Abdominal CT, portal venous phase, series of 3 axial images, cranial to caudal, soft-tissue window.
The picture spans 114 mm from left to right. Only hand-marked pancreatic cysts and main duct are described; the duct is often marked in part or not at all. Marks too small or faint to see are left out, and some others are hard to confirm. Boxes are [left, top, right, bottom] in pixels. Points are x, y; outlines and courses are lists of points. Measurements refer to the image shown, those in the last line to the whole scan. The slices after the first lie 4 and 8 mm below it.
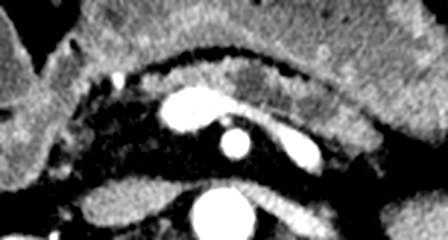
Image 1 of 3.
There is a pancreatic cyst, measuring about 2.8 x 1.1 cm on this slice. The edge of the cyst runs through 254,61 259,61 263,64 269,80 272,83 278,83 291,99 299,101 312,97 325,100 333,106 333,115 305,119 298,113 294,105 287,108 278,108 265,101 256,103 238,98 229,77 241,66.
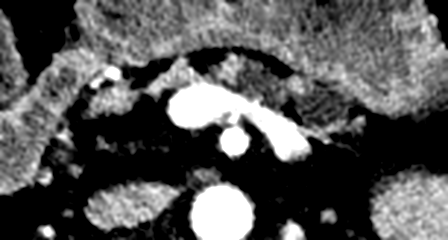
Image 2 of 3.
A single pancreatic lesion appears as two separate cystic areas that join on other planes. From left to right on the picture: The first measures about 12 by 8 mm. The second is about 1.3 x 1.0 cm. The attenuation of the first is about 20 HU. The second measures about 5 HU. First part at [234, 62, 280, 101]. Second part at [296, 86, 345, 126].
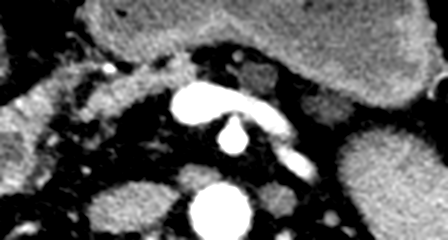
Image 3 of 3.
One pancreatic cyst appears as two separate parts on this slice. They are listed from left to right on the picture. The first is about 10 x 8 mm. The second measures about 12 x 8 mm. The first measures about 15 HU. First part at [237, 62, 276, 93]. Second part at [303, 92, 350, 122].
Impression: Pancreatic cyst, up to 34 mm.